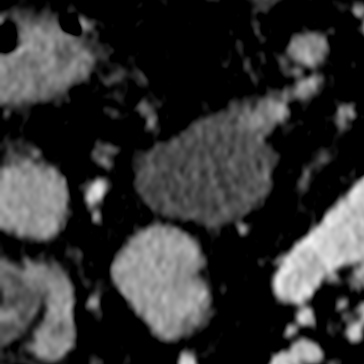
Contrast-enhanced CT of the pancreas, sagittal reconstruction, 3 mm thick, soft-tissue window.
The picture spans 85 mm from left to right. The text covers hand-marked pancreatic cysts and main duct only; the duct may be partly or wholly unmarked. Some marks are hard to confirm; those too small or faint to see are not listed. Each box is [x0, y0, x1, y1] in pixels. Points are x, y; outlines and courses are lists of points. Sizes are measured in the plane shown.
FINDINGS: A cyst is seen in the pancreas; it measures about 33 by 26 mm here. It measures about -5 HU. Cyst at [134, 124, 274, 235].
Summary: Pancreatic cyst, up to 33 mm.